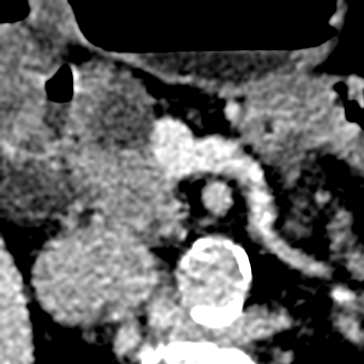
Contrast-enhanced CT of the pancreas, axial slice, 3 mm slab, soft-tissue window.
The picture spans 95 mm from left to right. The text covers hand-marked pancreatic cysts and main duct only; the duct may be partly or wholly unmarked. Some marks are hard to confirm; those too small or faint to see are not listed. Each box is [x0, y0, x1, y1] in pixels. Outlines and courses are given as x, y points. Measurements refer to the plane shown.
On this image: Pancreatic cyst, about 1.8 x 1.5 cm in this plane. It measures about 25 HU, against about 75 HU in the tissue around it. Outline of the cyst: 128,84 130,86 130,95 137,98 139,104 149,114 150,133 148,142 145,148 138,150 115,151 105,149 97,141 95,129 97,102 105,92 117,90.
IMPRESSION: Pancreatic cyst.